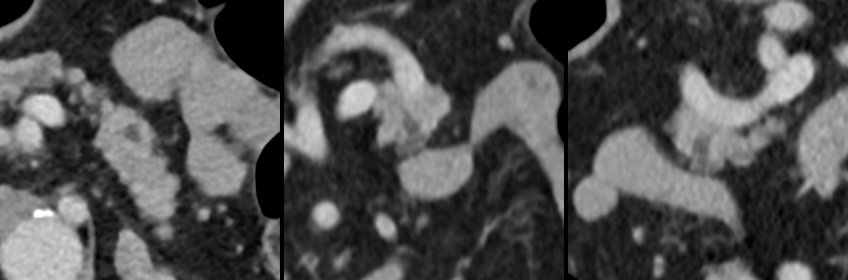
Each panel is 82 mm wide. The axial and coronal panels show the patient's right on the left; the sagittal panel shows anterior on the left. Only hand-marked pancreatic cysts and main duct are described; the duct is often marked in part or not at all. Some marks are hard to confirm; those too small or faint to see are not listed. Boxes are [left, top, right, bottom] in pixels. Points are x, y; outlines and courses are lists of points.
Portal venous CT of the pancreas, axial, coronal and sagittal images through one lesion, left to right, abdominal window (level 40, width 350 HU).
The three planes cross in a pancreatic cyst. Here it spans about 6 mm from side to side, 5 mm from front to back and 10 mm from top to bottom. The panels also cut one other cyst. The main pancreatic duct is visible on the axial panel, about 3 mm in diameter. Cyst on the axial panel at [123, 124, 139, 141]. Cyst on the coronal panel at [403, 115, 422, 147]. Cyst on the sagittal panel at [692, 136, 709, 166].